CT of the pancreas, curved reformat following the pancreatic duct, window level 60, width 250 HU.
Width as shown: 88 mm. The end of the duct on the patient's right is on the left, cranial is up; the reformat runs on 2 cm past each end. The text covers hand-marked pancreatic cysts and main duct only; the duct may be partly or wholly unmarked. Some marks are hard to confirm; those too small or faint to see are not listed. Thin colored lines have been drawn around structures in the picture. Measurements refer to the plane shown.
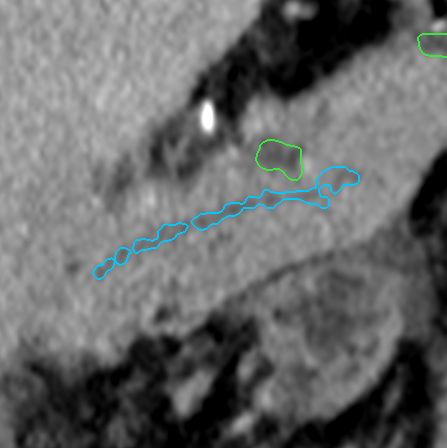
FINDINGS: The structures outlined in green are cystic lesions of the pancreas. The structure outlined in blue is the main pancreatic duct. Two pancreatic cysts are seen on this reformat. They are listed from left to right on the picture. The first is about 10 x 6 mm. On the reformat the first is in the middle third, cranial to the duct. The second is about 7 by 5 mm. The second is cut off by the edge of the picture. The main pancreatic duct can be followed for about 35 mm in one stretch, and three shorter segments are also cut; it is about 2 mm in diameter.
Conclusion: Two pancreatic cysts in this view. Main pancreatic duct up to about 2 mm in this view.